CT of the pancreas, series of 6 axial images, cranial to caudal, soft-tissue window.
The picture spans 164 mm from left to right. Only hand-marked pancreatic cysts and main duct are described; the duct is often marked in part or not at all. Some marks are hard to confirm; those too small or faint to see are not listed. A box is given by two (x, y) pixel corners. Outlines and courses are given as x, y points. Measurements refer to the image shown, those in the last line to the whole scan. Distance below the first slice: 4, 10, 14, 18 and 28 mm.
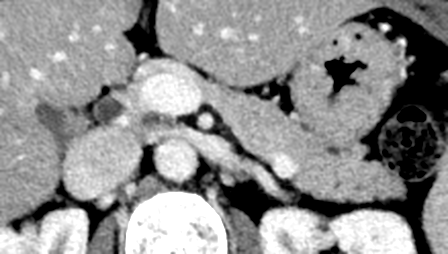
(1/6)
There is a pancreatic cystic lesion, measuring about 4 mm on this slice. The main duct crosses this plane, about 2 mm in diameter. Position of the cyst: (146, 118). Main duct at (337, 184).
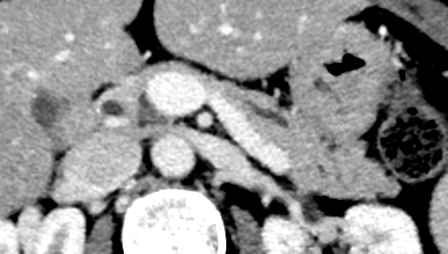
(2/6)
Pancreatic cystic lesion, about 14 x 9 mm in this plane. The main duct is cut in two separate segments on this slice, about 4 mm in caliber. Cyst: (137, 93)-(166, 126). The first duct segment runs through (252, 105) (272, 115) (285, 124). Position of the second duct segment: (320, 167).
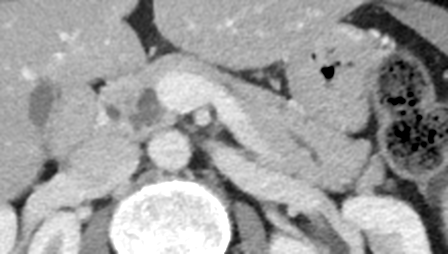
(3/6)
A cystic lesion is seen in the pancreas; it measures about 17 x 11 mm here. The main pancreatic duct meets this plane in two places, about 3 mm in caliber. Cyst: (129, 88)-(165, 130). Position of the first duct segment: (227, 85). The second duct segment runs through (296, 138) (317, 161).
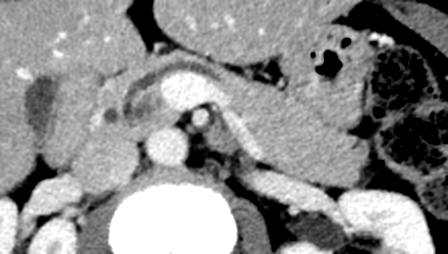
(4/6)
This slice shows a cystic lesion in the pancreas, about 12 by 8 mm. It measures about 65 HU, against about 105 HU in the tissue around it. The main duct can be followed for about 40 mm on this slice, 3 to 5 mm in diameter. Cyst: (134, 92)-(161, 120). The main duct runs through (129, 96) (147, 80) (167, 68) (199, 68) (219, 78).
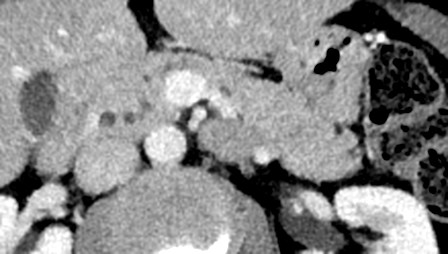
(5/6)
Pancreatic cystic lesion, about 6 x 4 mm in this plane. The main duct is cut in four separate segments on this slice, 2 to 5 mm in diameter. Cyst at (140, 99)-(153, 110). First duct segment at (146, 78). Position of the second duct segment: (168, 66). Position of the third duct segment: (183, 62). Position of the fourth duct segment: (224, 89).
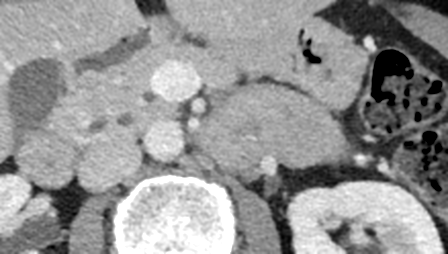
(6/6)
A cystic lesion is seen in the pancreas; it measures about 4 mm here. Position of the cyst: (148, 97).
Impression: Two pancreatic cysts; the largest measures up to 22 mm. Main pancreatic duct up to about 5 mm.